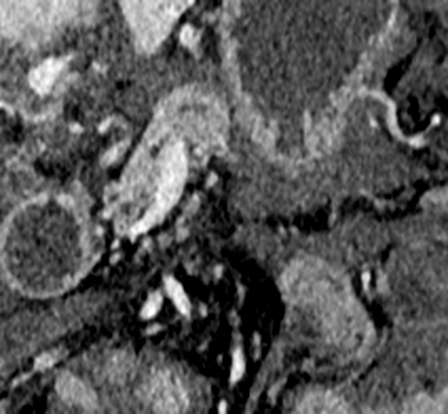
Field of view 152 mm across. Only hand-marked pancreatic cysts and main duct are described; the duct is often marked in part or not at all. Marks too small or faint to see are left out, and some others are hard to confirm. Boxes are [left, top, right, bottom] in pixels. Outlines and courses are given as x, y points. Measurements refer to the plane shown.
Contrast-enhanced CT of the pancreas, coronal reconstruction, soft-tissue window.
On this image: This plane does not pass through a cyst. The main duct is cut in two separate segments on this plane, about 4 mm in caliber. First duct segment: (155, 148). Course of the second duct segment: 180,109 204,108.
Conclusion: Main duct up to about 4 mm wide where seen.